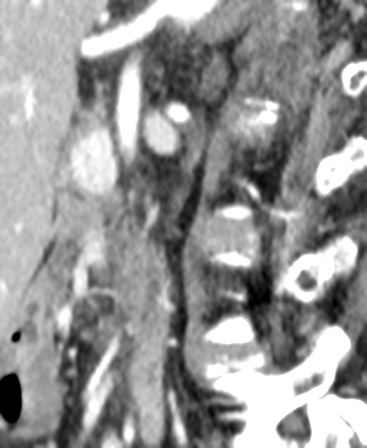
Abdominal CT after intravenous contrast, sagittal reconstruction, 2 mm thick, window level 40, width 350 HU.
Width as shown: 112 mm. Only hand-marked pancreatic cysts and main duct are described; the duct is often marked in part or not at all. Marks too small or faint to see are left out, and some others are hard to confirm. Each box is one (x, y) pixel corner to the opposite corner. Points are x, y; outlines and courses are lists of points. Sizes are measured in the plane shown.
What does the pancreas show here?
This plane does not pass through a cyst. The main duct crosses this plane, about 2 mm in caliber. Main duct at (74, 192).